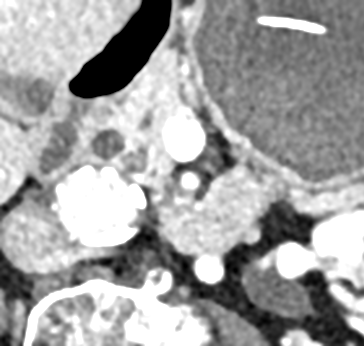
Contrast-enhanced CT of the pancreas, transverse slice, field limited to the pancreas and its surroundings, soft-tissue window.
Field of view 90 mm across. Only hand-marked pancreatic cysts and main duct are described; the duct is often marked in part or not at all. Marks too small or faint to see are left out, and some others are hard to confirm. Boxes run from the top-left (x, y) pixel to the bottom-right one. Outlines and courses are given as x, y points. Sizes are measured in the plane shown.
Findings: Pancreatic cyst, about 6 x 3 mm in this plane. It lies about 6 mm from the main duct. The main duct crosses this plane, about 3 mm wide. Cyst at (123, 154) to (140, 172). Position of the main duct: (147, 121).
Summary: 6 mm cyst in the pancreas. Main pancreatic duct up to about 3 mm in this view.